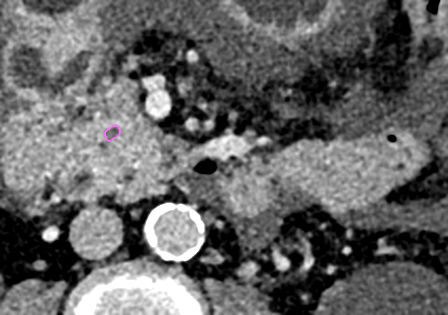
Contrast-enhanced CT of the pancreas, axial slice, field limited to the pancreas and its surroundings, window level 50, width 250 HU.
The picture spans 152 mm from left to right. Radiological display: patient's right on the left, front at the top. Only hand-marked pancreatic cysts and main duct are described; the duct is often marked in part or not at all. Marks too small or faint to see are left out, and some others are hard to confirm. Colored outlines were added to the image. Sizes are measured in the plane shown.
On this image: The structure outlined in pink is the main pancreatic duct. The main pancreatic duct is cut across, about 3 mm wide.
Impression: Main duct up to about 3 mm wide where seen.